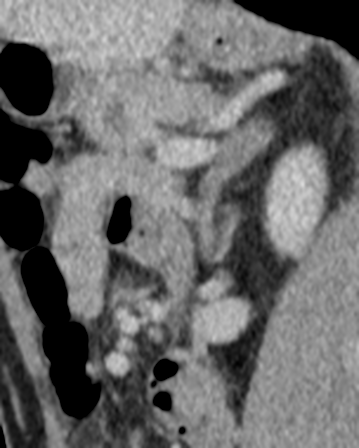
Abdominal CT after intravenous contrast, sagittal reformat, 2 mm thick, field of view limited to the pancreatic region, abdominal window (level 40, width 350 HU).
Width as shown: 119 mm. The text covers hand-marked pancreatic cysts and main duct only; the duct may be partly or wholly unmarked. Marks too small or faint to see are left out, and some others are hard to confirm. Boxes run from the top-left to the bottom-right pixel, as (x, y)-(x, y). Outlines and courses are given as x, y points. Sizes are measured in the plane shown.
- Cysts: A cystic lesion is seen in the pancreas; it measures about 13 x 8 mm here.
- Measurements: It measures about 35 HU.
- Position: The edge of the cyst runs through (116, 97) (118, 97) (124, 104) (122, 116) (126, 121) (126, 128) (121, 136) (109, 126) (104, 124) (101, 118) (102, 112) (106, 105).
- Impression: Pancreatic cystic lesion, up to 13 mm.